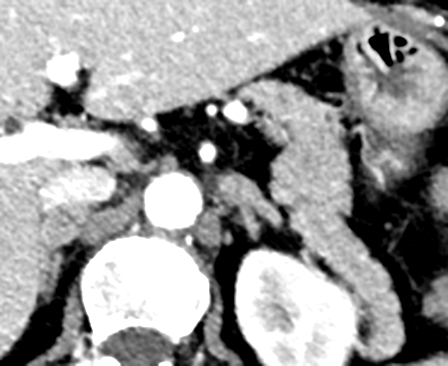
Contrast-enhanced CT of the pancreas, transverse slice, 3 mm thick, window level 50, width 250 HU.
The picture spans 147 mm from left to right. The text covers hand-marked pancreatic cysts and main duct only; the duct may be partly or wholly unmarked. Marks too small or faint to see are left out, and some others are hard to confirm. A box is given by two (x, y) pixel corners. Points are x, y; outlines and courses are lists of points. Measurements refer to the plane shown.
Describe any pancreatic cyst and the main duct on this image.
No pancreatic cyst is seen on this slice. The main pancreatic duct meets this plane in two places, about 2 mm in caliber. First duct segment: (283, 101). Course of the second duct segment: (316, 221) (323, 235).